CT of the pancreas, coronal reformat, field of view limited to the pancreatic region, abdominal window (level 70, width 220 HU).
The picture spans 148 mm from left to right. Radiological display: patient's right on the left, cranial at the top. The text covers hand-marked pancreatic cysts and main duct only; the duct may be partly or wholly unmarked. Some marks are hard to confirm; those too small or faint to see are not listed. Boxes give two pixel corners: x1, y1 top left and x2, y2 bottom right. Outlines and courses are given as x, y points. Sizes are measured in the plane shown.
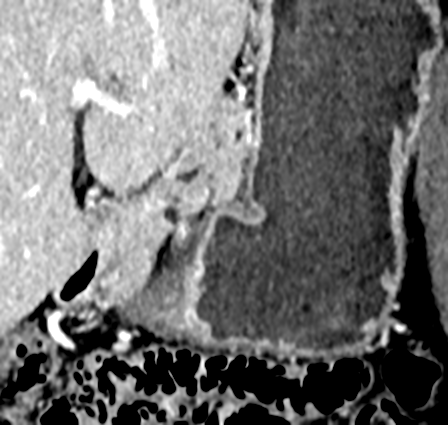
No pancreatic cyst is seen on this plane. The main duct is cut in two separate segments on this plane, about 3 mm wide. Course of the first duct segment: 180,176 201,166. Position of the second duct segment: (238, 134).